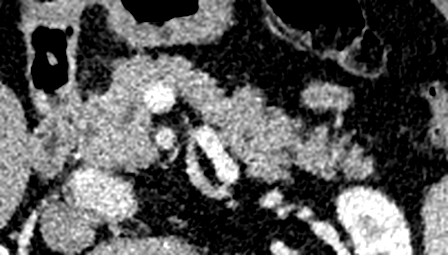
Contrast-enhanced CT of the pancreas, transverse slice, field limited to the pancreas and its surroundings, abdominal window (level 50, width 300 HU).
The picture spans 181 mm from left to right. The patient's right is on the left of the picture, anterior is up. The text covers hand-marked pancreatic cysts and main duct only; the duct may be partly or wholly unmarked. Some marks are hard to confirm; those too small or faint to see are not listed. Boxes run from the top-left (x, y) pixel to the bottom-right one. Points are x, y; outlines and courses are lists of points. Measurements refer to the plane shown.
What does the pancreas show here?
There is a pancreatic cystic lesion, measuring about 4 mm on this slice. The main duct is cut in two separate segments on this slice, about 4 mm wide. Position of the cyst: (247, 137). Course of the first duct segment: 124,121 133,104. Second duct segment: (159, 75).